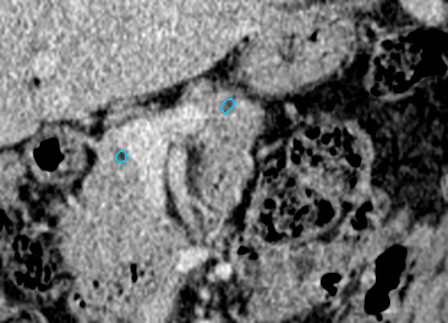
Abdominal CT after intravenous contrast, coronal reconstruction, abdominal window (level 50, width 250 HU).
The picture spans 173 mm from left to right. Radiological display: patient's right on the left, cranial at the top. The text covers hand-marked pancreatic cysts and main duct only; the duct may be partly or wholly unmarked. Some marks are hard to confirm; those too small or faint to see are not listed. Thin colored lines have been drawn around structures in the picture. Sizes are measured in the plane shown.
On this image: The structure outlined in blue is the main pancreatic duct. No pancreatic cyst is seen on this plane. The main duct is cut in two separate segments on this plane, about 3 mm wide.
Summary: Main duct up to about 3 mm wide where seen.